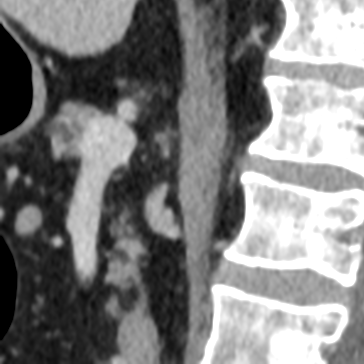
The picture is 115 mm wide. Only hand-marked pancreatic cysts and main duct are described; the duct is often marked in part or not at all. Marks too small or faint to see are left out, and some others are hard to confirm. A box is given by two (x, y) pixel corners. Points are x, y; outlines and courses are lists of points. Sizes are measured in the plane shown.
Portal venous CT of the pancreas, sagittal reformat, averaged over 2 mm, field limited to the pancreas and its surroundings, abdominal window (level 40, width 350 HU).
This plane shows a cystic lesion in the pancreas, about 9 by 5 mm. The main pancreatic duct is cut across, about 2 mm in caliber. Position of the cyst: (48, 121)-(71, 144). Main duct: (76, 128).